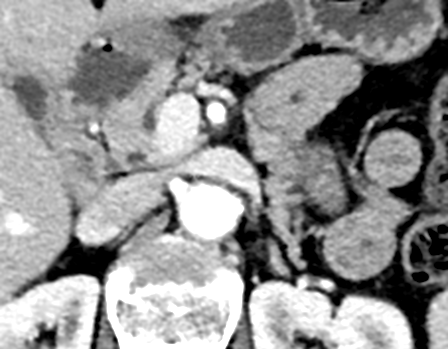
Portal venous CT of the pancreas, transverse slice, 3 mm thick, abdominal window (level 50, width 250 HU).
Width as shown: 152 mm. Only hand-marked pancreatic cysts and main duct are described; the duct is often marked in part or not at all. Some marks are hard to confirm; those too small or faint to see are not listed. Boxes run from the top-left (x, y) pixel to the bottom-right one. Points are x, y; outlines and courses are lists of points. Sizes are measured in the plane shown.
FINDINGS: No pancreatic cyst is seen on this slice. The main duct crosses this plane, about 4 mm in caliber. Main duct: (149, 123).
Conclusion: Main pancreatic duct up to about 4 mm in this view.